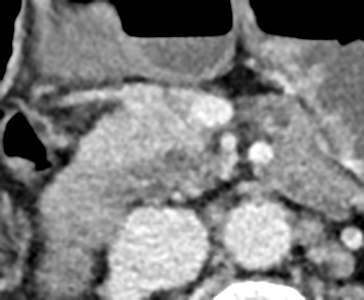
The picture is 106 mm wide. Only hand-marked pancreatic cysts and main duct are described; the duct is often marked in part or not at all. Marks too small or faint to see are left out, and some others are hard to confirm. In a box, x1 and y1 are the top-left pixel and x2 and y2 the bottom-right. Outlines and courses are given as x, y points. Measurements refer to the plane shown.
Portal venous phase CT of the upper abdomen, axial image, 3 mm thick, field of view limited to the pancreatic region, soft-tissue window.
{"cysts": "This slice shows a cyst in the pancreas, about 20 x 12 mm.", "measurements": "It lies about 6 mm from the main duct.", "main duct": "The main pancreatic duct is cut across, about 2 mm in caliber.", "position": "The edge of the cyst runs through 179,149 184,149 187,152 194,160 197,169 190,170 186,175 169,175 166,179 163,191 155,195 148,194 145,182 131,173 130,169 142,165 157,154. Position of the main duct: (135, 136).", "impression": "Pancreatic cyst. Main duct up to about 2 mm wide where seen."}